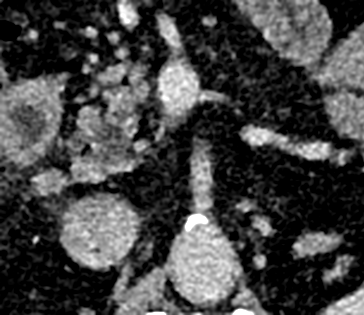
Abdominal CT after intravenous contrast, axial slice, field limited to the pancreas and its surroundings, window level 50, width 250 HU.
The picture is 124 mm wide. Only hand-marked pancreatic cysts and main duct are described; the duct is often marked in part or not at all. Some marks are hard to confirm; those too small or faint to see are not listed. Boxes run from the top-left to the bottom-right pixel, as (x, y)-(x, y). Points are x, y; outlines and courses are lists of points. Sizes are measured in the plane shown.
FINDINGS: This slice shows a cyst in the pancreas, about 14 by 10 mm. Its attenuation is about 10 HU. Cyst: (94, 121)-(126, 161).
IMPRESSION: Cyst in the pancreas.